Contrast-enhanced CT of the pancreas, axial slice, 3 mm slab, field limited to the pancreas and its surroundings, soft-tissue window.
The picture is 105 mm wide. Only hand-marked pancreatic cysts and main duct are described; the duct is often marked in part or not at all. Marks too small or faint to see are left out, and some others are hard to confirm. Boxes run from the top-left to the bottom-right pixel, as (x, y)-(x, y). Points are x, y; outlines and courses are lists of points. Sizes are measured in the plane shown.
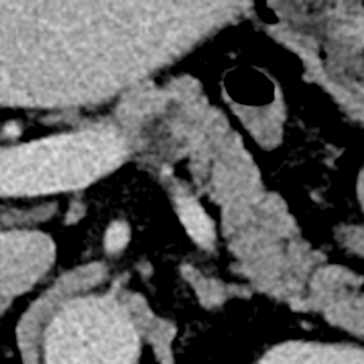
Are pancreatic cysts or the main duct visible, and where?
There is a pancreatic cystic lesion, measuring about 20 x 14 mm on this slice. Its attenuation is about 10 HU. The main duct crosses this plane, about 2 mm in caliber. Cyst: (139, 100)-(185, 165). Main duct: (191, 122).